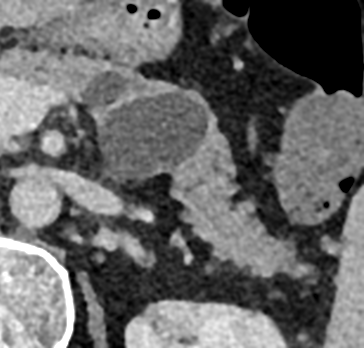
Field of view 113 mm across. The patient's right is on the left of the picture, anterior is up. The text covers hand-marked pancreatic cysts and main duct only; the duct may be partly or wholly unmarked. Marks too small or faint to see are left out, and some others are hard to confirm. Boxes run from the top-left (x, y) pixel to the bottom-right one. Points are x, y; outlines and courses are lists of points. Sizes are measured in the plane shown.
Portal venous CT of the pancreas, transverse slice, field limited to the pancreas and its surroundings, window level 40, width 350 HU.
Findings: This slice shows three cystic lesions in the pancreas. From left to right on the picture: The first measures about 3 mm. The second measures about 1.5 x 1.0 cm. The third measures about 35 by 24 mm. The second and third lie within 3 mm of each other; together they span about 41 x 31 mm. The attenuation of the second is about 5 HU; the surrounding tissue measures about 60 HU. The third measures about 5 HU. The main duct crosses this plane, about 2 mm wide. First cyst: (39, 68). Second cyst: (82, 71) to (127, 106). Position of the third cyst: (98, 92) to (207, 178). Main duct at (135, 85).
Conclusion: Three cystic lesions of the pancreas on this image. Main pancreatic duct up to about 2 mm in this view.